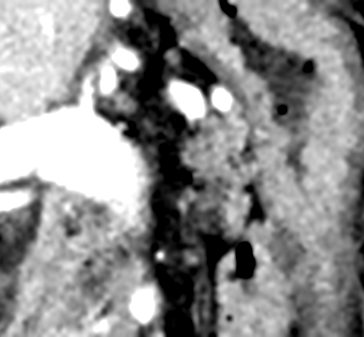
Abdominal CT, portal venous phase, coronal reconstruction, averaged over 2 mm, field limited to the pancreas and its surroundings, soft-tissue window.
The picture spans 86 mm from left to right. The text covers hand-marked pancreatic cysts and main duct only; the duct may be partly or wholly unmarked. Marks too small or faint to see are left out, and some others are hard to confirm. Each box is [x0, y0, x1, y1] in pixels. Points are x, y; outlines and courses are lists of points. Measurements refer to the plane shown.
Findings: This plane shows a cystic lesion in the pancreas, about 6 mm. The main duct crosses this plane, about 2 mm in diameter. Cyst at [199, 203, 222, 227]. Main duct at (233, 163).
IMPRESSION: Pancreatic cystic lesion. Main pancreatic duct up to about 2 mm in this view.